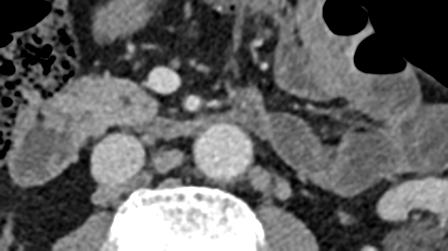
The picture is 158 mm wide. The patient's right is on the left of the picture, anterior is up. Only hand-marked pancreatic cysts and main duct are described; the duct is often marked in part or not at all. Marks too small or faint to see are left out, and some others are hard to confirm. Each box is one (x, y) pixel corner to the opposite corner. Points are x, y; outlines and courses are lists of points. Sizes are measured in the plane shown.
CT of the pancreas, axial slice, soft-tissue window.
On this image: No pancreatic cyst is seen on this slice. The main pancreatic duct is cut across, about 3 mm in diameter. Main duct: (87, 113).
Summary: Main duct up to about 3 mm wide where seen.